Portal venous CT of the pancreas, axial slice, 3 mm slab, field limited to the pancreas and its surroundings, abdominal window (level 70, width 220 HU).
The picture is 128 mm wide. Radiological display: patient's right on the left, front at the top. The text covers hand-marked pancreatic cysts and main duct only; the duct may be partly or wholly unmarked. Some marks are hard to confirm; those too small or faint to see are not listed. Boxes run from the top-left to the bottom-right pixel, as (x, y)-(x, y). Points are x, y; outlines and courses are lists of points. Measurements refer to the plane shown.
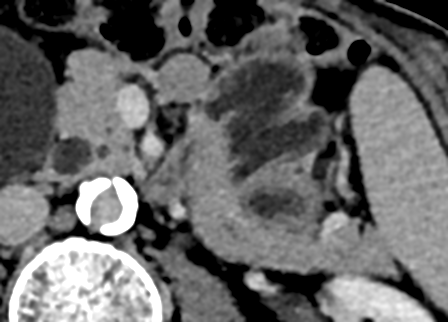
Description: No pancreatic cyst is seen on this slice. The main duct is cut in two separate segments on this slice, about 3 mm in caliber. Position of the first duct segment: (102, 150). Second duct segment: (229, 228).
IMPRESSION: Main duct up to about 3 mm wide where seen.